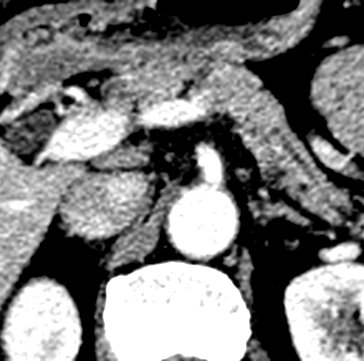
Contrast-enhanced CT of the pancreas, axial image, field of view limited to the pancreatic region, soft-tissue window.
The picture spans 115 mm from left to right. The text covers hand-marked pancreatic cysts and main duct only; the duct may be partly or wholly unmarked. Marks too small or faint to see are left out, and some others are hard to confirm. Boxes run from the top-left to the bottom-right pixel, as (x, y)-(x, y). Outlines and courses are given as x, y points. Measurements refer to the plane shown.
There are two pancreatic cysts in view. They are listed from left to right on the picture. The first measures about 4 mm. The second is about 3 mm. The main pancreatic duct meets this plane in two places, about 3 mm in caliber. First cyst at (201, 75). Second cyst at (302, 187). First duct segment at (121, 94). The second duct segment runs through (275, 132) (293, 154) (309, 175).